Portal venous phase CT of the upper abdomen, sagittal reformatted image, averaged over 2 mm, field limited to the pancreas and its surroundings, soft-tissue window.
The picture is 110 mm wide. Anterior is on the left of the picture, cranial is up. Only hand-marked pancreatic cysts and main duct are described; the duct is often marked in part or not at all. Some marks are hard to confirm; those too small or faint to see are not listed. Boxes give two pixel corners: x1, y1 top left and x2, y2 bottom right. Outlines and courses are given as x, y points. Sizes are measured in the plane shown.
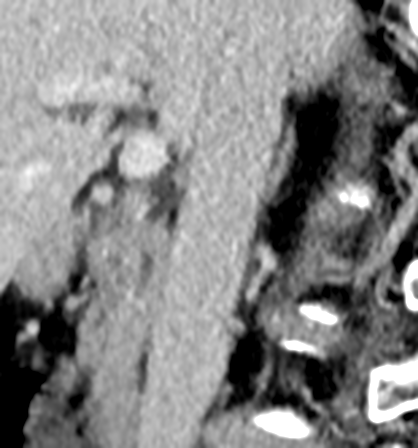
FINDINGS: This plane shows a cyst in the pancreas, about 5 mm. The main duct crosses this plane, about 3 mm in caliber. Position of the cyst: (101, 316). Position of the main duct: (112, 259).
Summary: Cyst in the pancreas. Main pancreatic duct up to about 3 mm in this view.